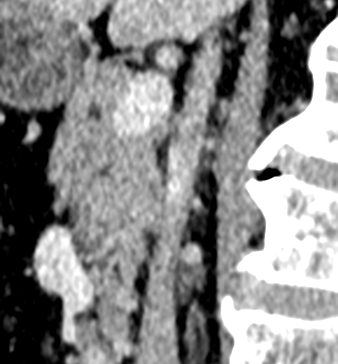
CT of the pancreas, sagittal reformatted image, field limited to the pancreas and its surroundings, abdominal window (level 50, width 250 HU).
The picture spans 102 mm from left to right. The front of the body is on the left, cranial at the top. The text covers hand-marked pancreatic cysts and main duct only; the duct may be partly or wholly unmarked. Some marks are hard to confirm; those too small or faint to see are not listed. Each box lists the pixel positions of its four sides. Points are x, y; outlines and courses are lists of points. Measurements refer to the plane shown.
Description: There is a pancreatic cystic lesion, measuring about 6 by 3 mm on this plane. The main pancreatic duct is cut across, about 4 mm in caliber. Cyst at left=98, top=162, right=112, bottom=177. Position of the main duct: (94, 112).
Summary: Pancreatic cystic lesion, up to 6 mm. Main pancreatic duct up to about 4 mm in this view.